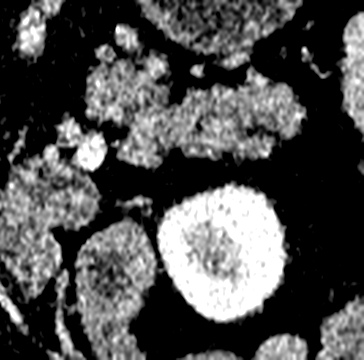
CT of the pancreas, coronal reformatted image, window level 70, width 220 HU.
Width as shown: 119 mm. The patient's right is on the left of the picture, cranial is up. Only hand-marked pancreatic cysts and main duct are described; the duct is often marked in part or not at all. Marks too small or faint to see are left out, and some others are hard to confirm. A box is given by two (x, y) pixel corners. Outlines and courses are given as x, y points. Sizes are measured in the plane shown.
FINDINGS: This plane shows a cystic lesion in the pancreas, about 5 mm. Position of the cyst: (194, 121)-(202, 135).
Impression: Pancreatic cystic lesion, up to 5 mm.